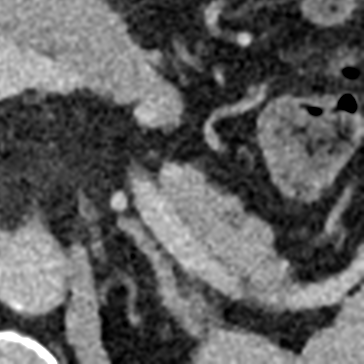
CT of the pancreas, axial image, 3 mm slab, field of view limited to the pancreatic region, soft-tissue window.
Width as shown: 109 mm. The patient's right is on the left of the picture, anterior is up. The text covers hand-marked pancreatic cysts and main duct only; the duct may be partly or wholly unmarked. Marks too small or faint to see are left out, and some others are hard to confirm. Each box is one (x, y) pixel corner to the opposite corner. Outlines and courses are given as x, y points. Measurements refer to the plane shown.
Findings: There is a pancreatic cyst, measuring about 7 x 5 mm on this slice. Cyst: (220, 209) to (243, 230).
Summary: Pancreatic cyst.